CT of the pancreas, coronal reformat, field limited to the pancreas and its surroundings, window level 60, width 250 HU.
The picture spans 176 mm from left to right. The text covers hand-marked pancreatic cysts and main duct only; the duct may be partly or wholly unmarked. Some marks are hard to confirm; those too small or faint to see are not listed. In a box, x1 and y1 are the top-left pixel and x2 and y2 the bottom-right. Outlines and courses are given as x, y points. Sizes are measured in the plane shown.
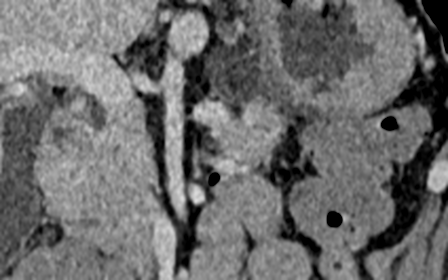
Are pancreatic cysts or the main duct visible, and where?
There is a pancreatic cystic lesion, measuring about 2.6 x 2.0 cm on this plane. It measures about 5 HU. The main pancreatic duct is cut across, about 2 mm wide. Cyst: x1=203 y1=45 x2=258 y2=101. Main duct at (267, 128).